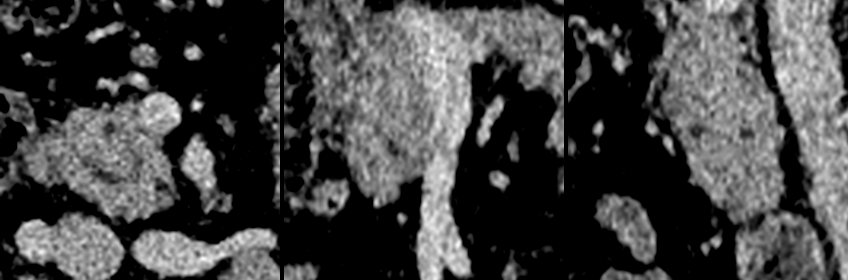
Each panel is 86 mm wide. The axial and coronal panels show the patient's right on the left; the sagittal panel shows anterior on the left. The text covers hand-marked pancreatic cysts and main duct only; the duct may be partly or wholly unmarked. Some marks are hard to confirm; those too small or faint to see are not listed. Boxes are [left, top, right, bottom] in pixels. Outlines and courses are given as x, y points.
CT of the pancreas, three planes through a lesion (from the left: axial, coronal, sagittal), soft-tissue window.
Pancreatic cystic lesion, seen in three planes. Here it spans about 4 mm from side to side, 4 mm from front to back and 5 mm from top to bottom. Cyst on the axial panel at (108, 128). Cyst on the coronal panel: [386, 141, 398, 156]. Position of the cyst on the sagittal panel: (696, 132).